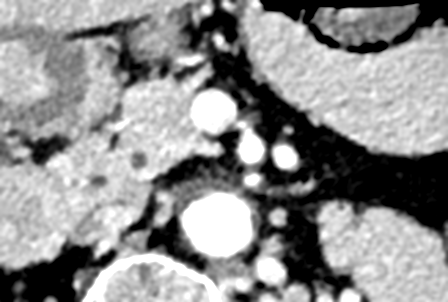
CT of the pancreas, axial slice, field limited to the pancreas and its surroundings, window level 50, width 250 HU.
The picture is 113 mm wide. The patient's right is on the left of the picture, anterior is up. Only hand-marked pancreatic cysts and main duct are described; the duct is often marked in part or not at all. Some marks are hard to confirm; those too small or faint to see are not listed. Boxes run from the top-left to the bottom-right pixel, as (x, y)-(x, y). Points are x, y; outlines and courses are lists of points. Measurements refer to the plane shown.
On this image: No pancreatic cyst is seen on this slice. The main duct crosses this plane, about 3 mm in caliber. Position of the main duct: (137, 160).
Conclusion: Main pancreatic duct up to about 3 mm in this view.